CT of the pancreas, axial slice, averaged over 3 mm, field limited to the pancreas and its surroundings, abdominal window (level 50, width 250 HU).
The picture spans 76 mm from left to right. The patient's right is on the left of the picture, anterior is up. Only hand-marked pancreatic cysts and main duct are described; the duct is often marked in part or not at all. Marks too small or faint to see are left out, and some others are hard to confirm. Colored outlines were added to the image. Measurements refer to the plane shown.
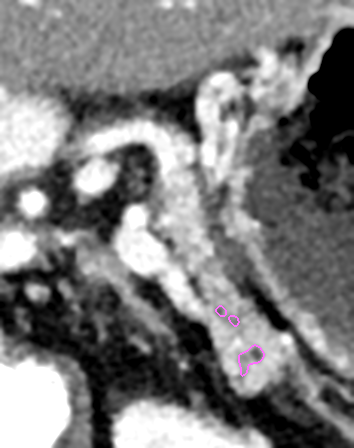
{"outlines": "The pink outline marks the main pancreatic duct.", "cysts": "No pancreatic cyst is seen on this slice.", "main duct": "The main pancreatic duct is cut across, about 3 mm in diameter.", "impression": "Main pancreatic duct up to about 3 mm in this view."}